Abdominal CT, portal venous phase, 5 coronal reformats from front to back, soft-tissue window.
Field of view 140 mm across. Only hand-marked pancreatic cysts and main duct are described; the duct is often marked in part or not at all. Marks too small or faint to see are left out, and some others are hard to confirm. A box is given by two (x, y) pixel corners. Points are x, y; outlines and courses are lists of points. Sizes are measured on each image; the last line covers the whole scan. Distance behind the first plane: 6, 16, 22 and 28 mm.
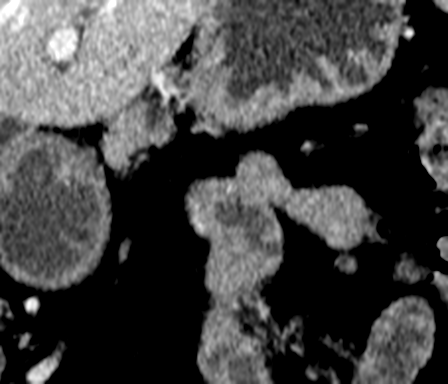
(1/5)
There is a pancreatic cyst, measuring about 9 by 6 mm on this plane. Outline of the cyst: (151, 103) (154, 103) (163, 109) (164, 114) (162, 119) (155, 124) (152, 130) (147, 130) (145, 112).
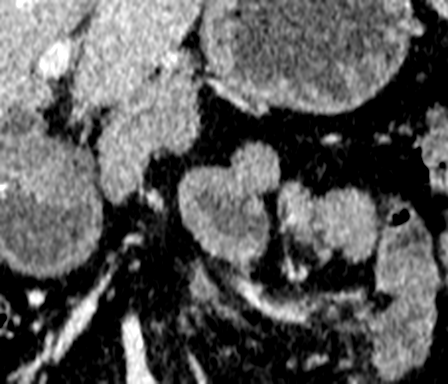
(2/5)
This plane shows a cyst in the pancreas, about 3 mm. Cyst at (134, 118).
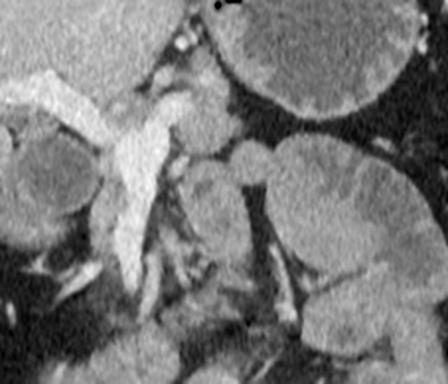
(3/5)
This plane shows a cyst in the pancreas, about 4 mm. It lies less than 1 mm from the main pancreatic duct on this image. The main duct crosses this plane, about 2 mm in caliber. Cyst at (120, 188). Main duct: (114, 199).
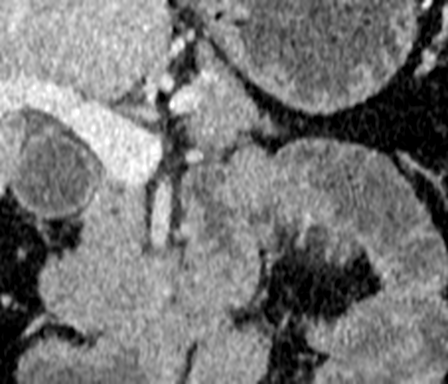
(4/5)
This plane shows a cyst in the pancreas, about 4 mm. The main pancreatic duct is cut across, about 3 mm in diameter. Cyst: (119, 188). Main duct: (114, 211).
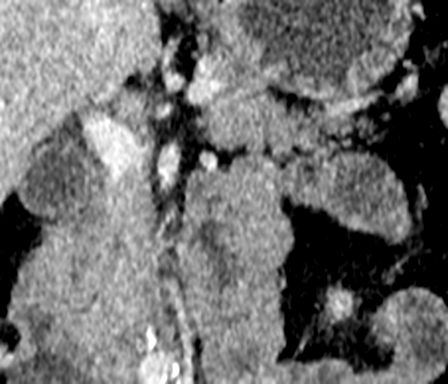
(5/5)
This plane does not pass through a cyst. The main pancreatic duct is cut across, about 3 mm wide. Main duct: (117, 243).
Summary: Three cystic lesions of the pancreas, the largest 9 mm.